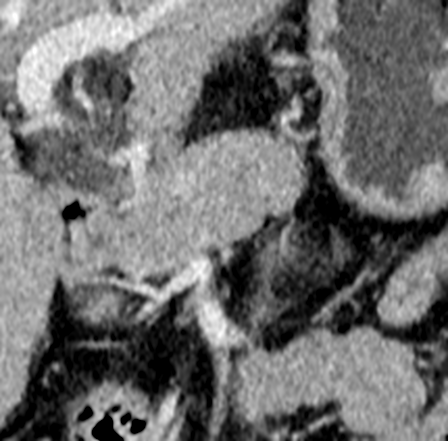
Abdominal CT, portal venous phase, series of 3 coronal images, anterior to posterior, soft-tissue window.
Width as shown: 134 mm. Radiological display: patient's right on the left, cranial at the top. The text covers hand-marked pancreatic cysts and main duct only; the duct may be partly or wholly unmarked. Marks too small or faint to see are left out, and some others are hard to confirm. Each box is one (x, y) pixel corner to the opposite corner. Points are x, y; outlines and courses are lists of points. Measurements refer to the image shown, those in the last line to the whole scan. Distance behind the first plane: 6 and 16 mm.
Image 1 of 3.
No pancreatic cyst is seen on this plane. The main pancreatic duct meets this plane in two places, about 2 mm wide. First duct segment: (171, 216). Second duct segment at (243, 168).
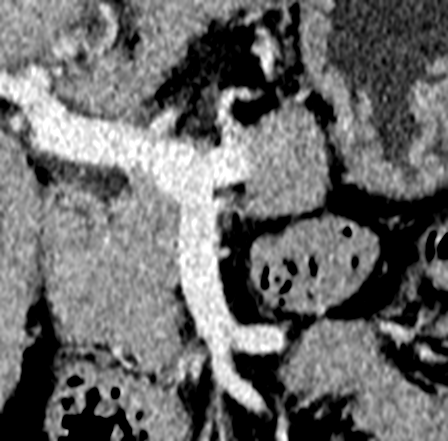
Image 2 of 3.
No pancreatic cyst is seen on this plane. The main pancreatic duct is cut across, about 2 mm in diameter. Main duct at (159, 226).
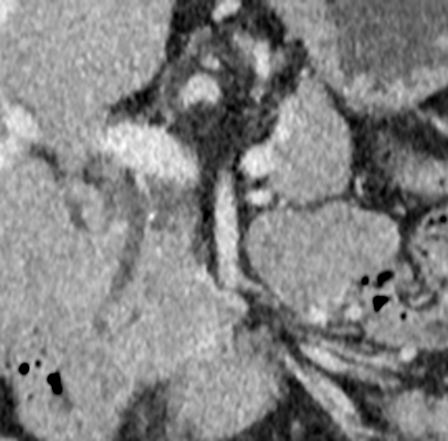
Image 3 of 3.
There is a pancreatic cyst, measuring about 14 by 6 mm on this plane. Position of the cyst: (150, 186) to (176, 230).
IMPRESSION: One cyst in the pancreas, 13 mm.